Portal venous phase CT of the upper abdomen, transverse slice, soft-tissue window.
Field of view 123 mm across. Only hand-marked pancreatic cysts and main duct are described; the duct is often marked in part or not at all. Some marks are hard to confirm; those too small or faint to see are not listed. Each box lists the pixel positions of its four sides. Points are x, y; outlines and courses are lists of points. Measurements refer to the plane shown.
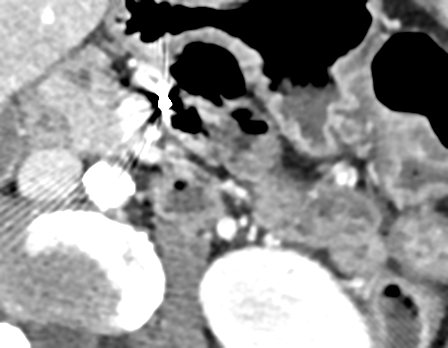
{"cysts": "Pancreatic cyst, about 7 x 5 mm in this plane.", "position": "Position of the cyst: left=65, top=69, right=89, bottom=87.", "impression": "Cyst in the pancreas."}